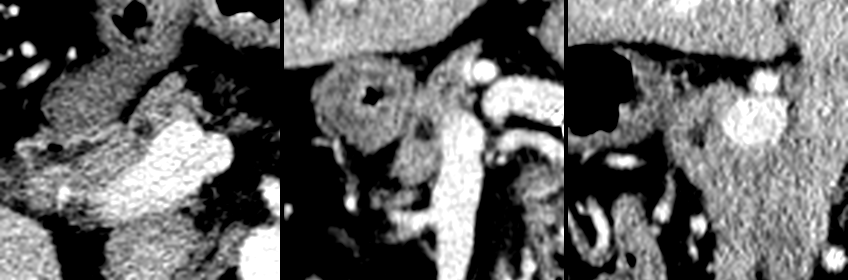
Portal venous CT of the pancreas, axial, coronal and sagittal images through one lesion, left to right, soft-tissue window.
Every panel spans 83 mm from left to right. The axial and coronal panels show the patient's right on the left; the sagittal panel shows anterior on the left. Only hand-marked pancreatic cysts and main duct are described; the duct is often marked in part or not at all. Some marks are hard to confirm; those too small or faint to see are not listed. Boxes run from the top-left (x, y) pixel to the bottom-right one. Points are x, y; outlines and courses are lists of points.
The three planes cross in a pancreatic cyst. On these planes it measures about 7 mm transverse, 6 mm anteroposterior and 9 mm craniocaudal. The panels also cut one other cyst. The main pancreatic duct is visible on the coronal panel, about 2 mm in diameter. The lesion lies about 9 mm from the main pancreatic duct. Position of the cyst on the axial panel: (135, 121) to (156, 139). Cyst on the coronal panel: (416, 118) to (437, 142). Cyst on the sagittal panel at (689, 120) to (708, 149).